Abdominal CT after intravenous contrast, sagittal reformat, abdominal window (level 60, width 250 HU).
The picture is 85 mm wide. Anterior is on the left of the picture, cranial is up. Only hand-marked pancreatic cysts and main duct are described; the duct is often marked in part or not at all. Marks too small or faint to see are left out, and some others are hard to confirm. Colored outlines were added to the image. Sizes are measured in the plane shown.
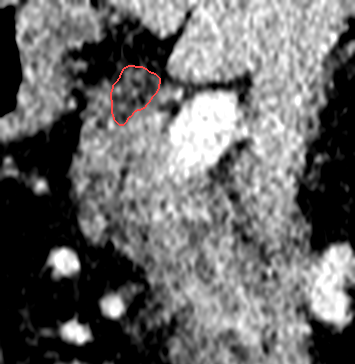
Description: The structure outlined in red is a cystic lesion of the pancreas. There is a pancreatic cystic lesion, measuring about 15 x 10 mm on this plane. Its attenuation is about 10 HU.
Conclusion: Cystic lesion in the pancreas.